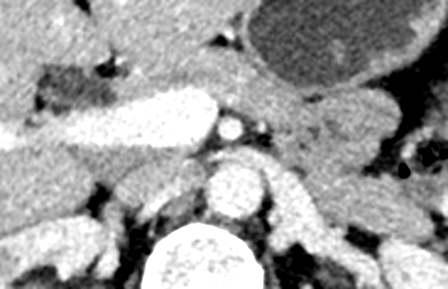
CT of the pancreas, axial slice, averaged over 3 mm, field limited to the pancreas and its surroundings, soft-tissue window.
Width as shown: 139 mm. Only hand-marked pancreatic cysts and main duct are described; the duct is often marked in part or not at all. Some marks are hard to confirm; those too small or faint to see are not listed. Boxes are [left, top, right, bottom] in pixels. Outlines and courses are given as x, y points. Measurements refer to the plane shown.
No pancreatic cyst is seen on this slice. The main pancreatic duct runs in this plane for about 9 mm, about 3 mm in diameter. Course of the main duct: 176,78 194,76.